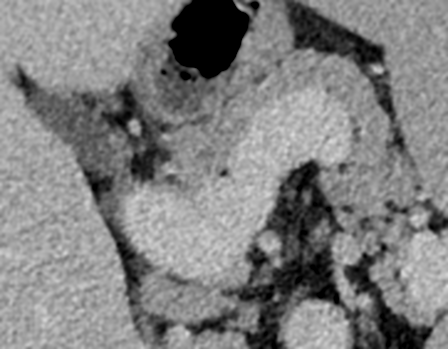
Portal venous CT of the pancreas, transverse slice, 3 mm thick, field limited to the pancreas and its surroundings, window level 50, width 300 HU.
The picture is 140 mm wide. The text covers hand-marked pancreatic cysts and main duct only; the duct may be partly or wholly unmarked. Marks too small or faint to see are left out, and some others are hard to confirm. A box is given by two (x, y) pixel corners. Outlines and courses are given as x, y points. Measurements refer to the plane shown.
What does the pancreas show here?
The main duct crosses this plane, about 3 mm wide. Main duct: (202, 154).